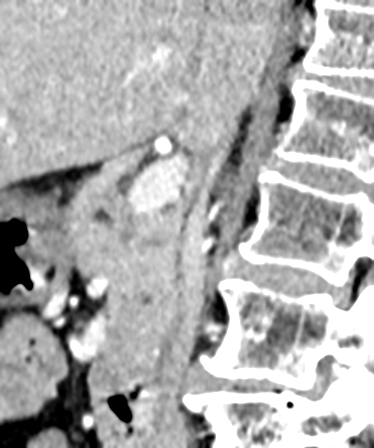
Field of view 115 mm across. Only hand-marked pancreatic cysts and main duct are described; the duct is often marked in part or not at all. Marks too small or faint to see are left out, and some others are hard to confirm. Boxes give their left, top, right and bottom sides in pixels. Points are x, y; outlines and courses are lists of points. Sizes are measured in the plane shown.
Portal venous CT of the pancreas, sagittal reformat, 2 mm thick, field limited to the pancreas and its surroundings, soft-tissue window.
Findings: There is a pancreatic cyst, measuring about 5 mm on this plane. The main pancreatic duct is cut across, about 4 mm in diameter. Cyst: (146, 299). Position of the main duct: (101, 214).
Summary: Pancreatic cyst. Main pancreatic duct up to about 4 mm in this view.